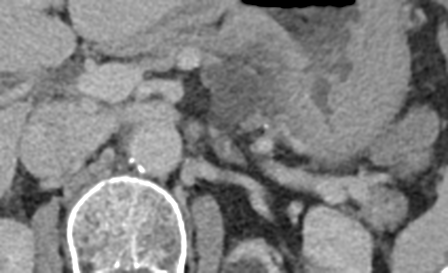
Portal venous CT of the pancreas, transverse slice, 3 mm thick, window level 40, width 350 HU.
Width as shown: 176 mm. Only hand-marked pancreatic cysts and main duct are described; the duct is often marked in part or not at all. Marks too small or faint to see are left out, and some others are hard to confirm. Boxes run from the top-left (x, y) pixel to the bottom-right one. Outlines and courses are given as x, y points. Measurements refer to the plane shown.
- Cysts: There is a pancreatic cyst, measuring about 24 by 19 mm on this slice.
- Measurements: Its attenuation is about 5 HU.
- Position: Position of the cyst: (210, 62) to (257, 123).
- Impression: Cyst in the pancreas.